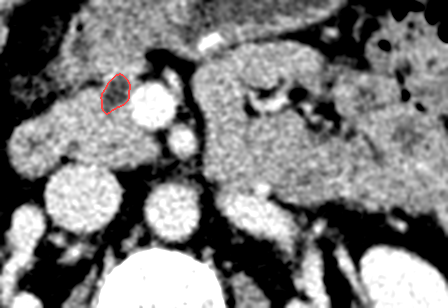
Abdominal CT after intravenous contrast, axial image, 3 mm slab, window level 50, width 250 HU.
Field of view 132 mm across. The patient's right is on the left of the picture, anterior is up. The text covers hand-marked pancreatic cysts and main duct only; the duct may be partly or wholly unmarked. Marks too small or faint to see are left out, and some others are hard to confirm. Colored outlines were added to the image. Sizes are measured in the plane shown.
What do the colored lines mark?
The red outline marks a pancreatic cyst. A cyst is seen in the pancreas; it measures about 12 x 7 mm here. Its attenuation is about -5 HU.